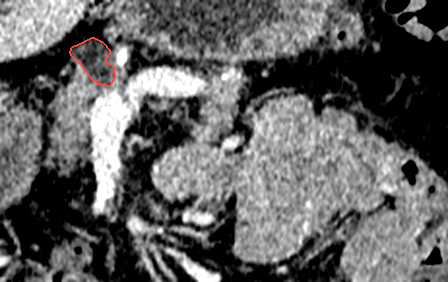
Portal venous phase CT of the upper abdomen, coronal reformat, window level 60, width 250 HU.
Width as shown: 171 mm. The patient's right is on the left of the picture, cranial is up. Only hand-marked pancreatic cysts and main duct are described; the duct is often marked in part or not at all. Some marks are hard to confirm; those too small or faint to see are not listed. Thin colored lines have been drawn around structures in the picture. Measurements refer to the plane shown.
Findings: The structure outlined in red is a cystic lesion of the pancreas. A cystic lesion is seen in the pancreas; it measures about 2.0 x 1.2 cm here. It measures about 0 HU.
Impression: Pancreatic cystic lesion, up to 20 mm.